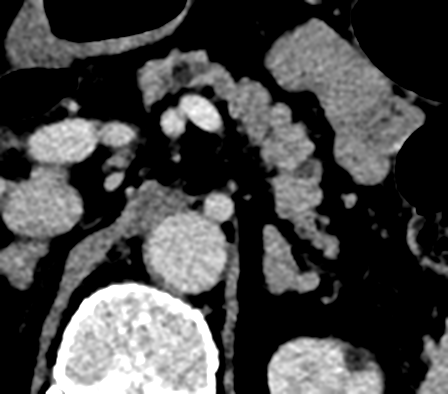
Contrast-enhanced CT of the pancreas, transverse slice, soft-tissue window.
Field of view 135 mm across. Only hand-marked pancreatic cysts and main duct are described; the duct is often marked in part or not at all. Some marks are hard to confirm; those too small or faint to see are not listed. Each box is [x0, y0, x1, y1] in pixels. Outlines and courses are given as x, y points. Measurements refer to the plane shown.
Description: There are two pancreatic cysts in view. They are listed from left to right on the picture. The first is about 8 x 6 mm. The second is about 8 x 6 mm. The attenuation of the first is about 0 HU. The main pancreatic duct is cut across, about 3 mm wide. Position of the first cyst: [172, 61, 192, 85]. Second cyst at [293, 159, 314, 178]. Position of the main duct: (200, 68).
IMPRESSION: Two pancreatic cysts in this view. Main duct up to about 3 mm wide where seen.